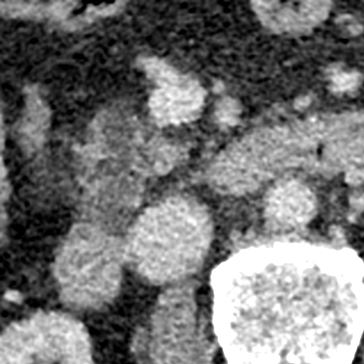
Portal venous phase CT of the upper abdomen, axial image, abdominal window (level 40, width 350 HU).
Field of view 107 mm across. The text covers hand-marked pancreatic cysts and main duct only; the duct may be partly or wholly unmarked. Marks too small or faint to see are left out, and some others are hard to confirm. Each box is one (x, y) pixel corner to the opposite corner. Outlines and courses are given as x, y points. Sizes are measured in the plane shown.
A cyst is seen in the pancreas; it measures about 38 by 14 mm here. Its attenuation is about 10 HU. The edge of the cyst runs through 117,102 124,103 131,112 129,160 139,178 133,193 135,209 121,228 113,231 105,228 99,213 89,207 88,201 105,183 115,177 116,169 122,160 122,157 104,141 103,126 112,106.